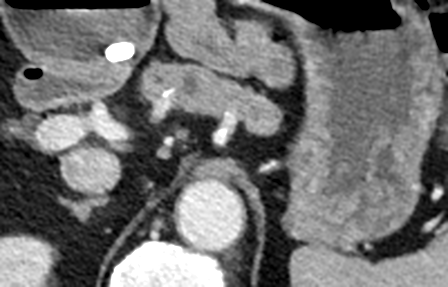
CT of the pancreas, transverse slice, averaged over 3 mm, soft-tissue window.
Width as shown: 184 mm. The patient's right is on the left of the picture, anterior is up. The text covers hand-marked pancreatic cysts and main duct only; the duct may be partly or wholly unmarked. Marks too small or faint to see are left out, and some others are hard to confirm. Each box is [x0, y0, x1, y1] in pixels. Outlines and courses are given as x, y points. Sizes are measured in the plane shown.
There is a pancreatic cyst, measuring about 9 by 7 mm on this slice. Its attenuation is about 20 HU. The main duct crosses this plane, about 3 mm in caliber. The edge of the cyst runs through 187,75 194,76 197,81 197,90 192,95 185,93 181,88 183,85 182,77. Main duct: (158, 79).